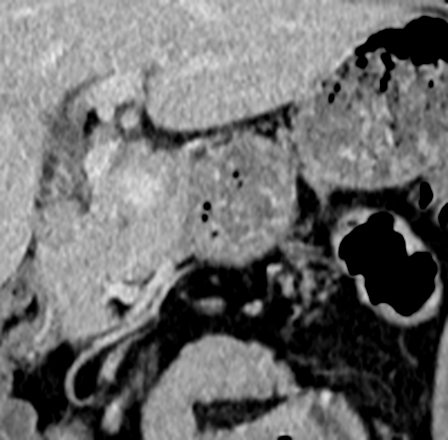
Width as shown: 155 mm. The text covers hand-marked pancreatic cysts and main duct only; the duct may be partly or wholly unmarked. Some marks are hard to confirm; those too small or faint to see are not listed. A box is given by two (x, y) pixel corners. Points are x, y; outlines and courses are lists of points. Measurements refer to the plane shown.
Portal venous CT of the pancreas, coronal reformat, 2 mm slab, field limited to the pancreas and its surroundings, soft-tissue window.
No pancreatic cyst is seen on this plane. The main pancreatic duct meets this plane in two places, about 3 mm wide. First duct segment: (124, 224). Second duct segment at (171, 188).